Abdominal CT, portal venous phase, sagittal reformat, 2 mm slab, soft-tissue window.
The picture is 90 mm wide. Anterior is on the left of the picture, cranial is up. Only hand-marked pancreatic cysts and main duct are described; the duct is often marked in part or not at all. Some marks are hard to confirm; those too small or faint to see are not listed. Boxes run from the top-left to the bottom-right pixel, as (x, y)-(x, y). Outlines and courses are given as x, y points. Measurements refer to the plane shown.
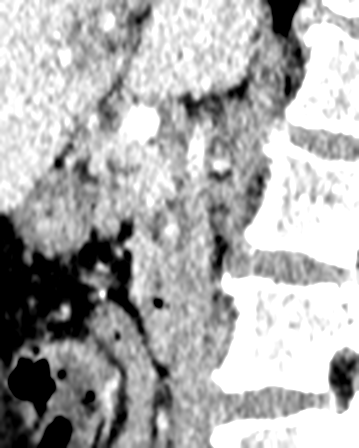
The main pancreatic duct is cut across, about 2 mm wide. Main duct: (113, 169).